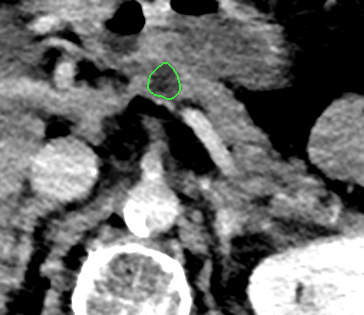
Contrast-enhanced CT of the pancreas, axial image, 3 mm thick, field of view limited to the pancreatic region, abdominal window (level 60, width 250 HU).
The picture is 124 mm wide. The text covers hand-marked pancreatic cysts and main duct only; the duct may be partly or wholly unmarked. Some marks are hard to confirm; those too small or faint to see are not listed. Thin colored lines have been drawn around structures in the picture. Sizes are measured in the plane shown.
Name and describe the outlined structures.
The structure outlined in green is a cystic lesion of the pancreas. Pancreatic cystic lesion, about 12 x 10 mm in this plane. It measures about -10 HU.